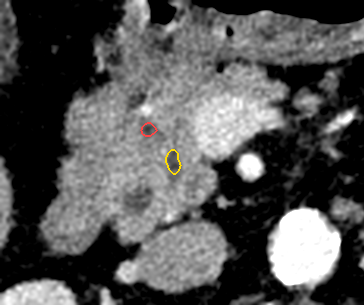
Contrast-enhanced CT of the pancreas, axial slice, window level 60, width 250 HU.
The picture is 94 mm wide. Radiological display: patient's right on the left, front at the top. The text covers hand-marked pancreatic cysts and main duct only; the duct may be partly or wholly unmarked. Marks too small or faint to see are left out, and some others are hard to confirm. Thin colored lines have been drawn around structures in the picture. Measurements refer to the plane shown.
The structure outlined in red is a cystic lesion of the pancreas. The yellow outline marks the main pancreatic duct. This slice shows a cystic lesion in the pancreas, about 4 mm. The main pancreatic duct is cut across, about 4 mm in caliber.